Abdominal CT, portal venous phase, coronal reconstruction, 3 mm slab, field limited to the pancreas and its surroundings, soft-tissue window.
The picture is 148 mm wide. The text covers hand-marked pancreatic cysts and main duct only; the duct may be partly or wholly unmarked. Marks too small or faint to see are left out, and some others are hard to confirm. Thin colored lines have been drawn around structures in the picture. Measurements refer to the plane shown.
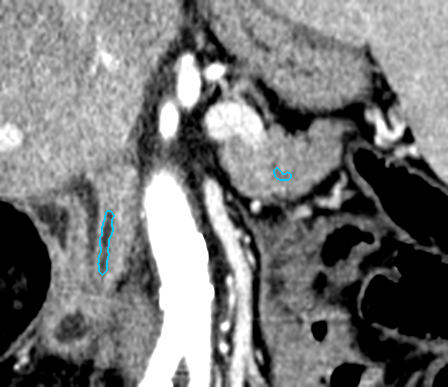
- Outlines: The structure outlined in blue is the main pancreatic duct.
- Cysts: This plane does not pass through a cyst.
- Main duct: The main duct is cut in two separate segments on this plane, about 3 mm wide.
- Impression: Main pancreatic duct up to about 3 mm in this view.